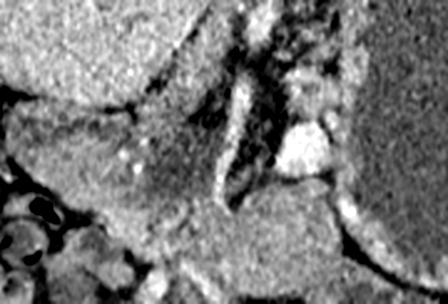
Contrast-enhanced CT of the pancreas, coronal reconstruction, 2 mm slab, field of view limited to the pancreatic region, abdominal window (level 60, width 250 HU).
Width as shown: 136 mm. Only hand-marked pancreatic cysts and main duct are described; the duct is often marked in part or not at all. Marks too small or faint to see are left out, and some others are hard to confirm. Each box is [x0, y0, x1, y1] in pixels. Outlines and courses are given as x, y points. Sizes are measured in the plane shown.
{"cysts": "A cystic lesion is seen in the pancreas; it measures about 3.4 x 2.1 cm here.", "measurements": "It measures about 10 HU.", "main duct": "The main pancreatic duct is cut across, about 3 mm in caliber.", "position": "Cyst at [125, 124, 220, 210]. Position of the main duct: (309, 88).", "impression": "Pancreatic cystic lesion, up to 34 mm. Main duct up to about 3 mm wide where seen."}